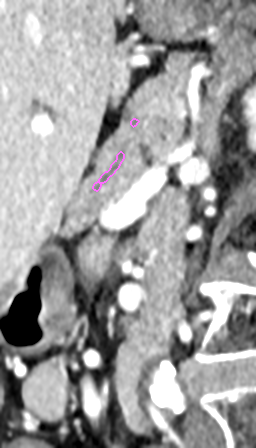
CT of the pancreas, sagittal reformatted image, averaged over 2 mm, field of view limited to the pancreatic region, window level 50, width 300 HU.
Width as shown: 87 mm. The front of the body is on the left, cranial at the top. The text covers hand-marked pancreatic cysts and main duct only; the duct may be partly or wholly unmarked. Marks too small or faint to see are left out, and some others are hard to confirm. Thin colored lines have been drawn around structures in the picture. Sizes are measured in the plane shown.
FINDINGS: The structure outlined in pink is the main pancreatic duct. This plane does not pass through a cyst. The main pancreatic duct meets this plane in two places, about 2 mm wide.
Summary: Main duct up to about 2 mm wide where seen.